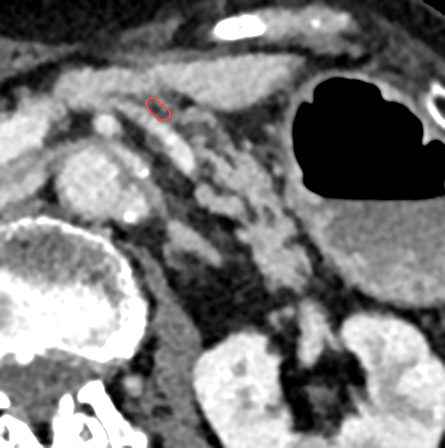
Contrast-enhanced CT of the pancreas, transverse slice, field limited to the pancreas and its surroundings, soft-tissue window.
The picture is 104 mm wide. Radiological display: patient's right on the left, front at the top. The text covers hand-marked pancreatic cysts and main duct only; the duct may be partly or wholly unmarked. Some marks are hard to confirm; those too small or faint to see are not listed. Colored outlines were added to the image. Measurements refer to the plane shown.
The red outline marks a pancreatic cyst. A cyst is seen in the pancreas; it measures about 6 by 3 mm here.